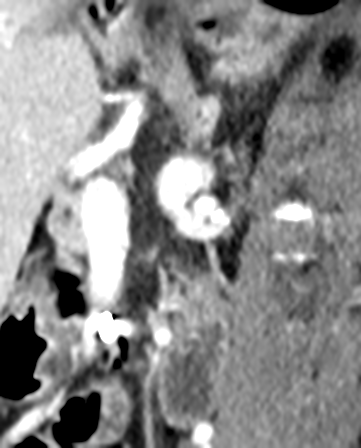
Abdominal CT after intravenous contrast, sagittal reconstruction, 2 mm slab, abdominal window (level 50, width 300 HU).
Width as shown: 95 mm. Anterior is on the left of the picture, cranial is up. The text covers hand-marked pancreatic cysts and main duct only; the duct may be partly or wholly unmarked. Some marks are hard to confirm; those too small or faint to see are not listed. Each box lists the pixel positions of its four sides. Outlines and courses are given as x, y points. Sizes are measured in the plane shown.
On this image: No pancreatic cyst is seen on this plane. The main duct crosses this plane, about 3 mm in caliber. Main duct at (67, 213).
Summary: Main duct up to about 3 mm wide where seen.